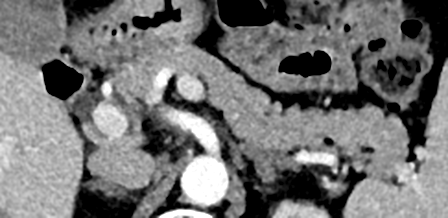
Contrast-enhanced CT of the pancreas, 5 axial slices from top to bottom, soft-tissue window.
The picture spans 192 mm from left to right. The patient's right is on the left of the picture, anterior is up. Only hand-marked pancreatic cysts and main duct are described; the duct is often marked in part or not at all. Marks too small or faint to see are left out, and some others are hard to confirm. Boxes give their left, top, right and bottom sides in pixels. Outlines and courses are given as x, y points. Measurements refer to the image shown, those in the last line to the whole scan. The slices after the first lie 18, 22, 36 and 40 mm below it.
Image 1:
No pancreatic cyst is seen on this slice. The main pancreatic duct runs in this plane for about 9 mm, about 3 mm wide. Course of the main duct: (231, 89) (239, 99).
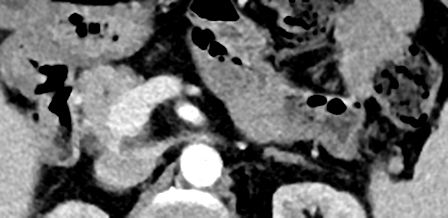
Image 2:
This slice does not pass through a cyst. The main duct crosses this plane, about 3 mm wide. Position of the main duct: (106, 90).
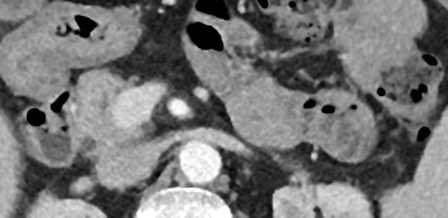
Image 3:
This slice does not pass through a cyst. The main pancreatic duct is cut across, about 3 mm in caliber. Main duct: (104, 103).
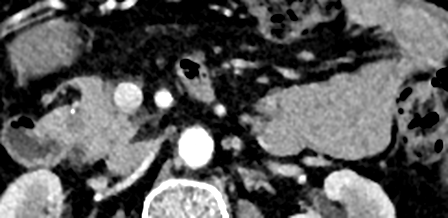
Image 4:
This slice shows a cystic lesion in the pancreas, about 9 x 7 mm. Cyst: left=65, top=115, right=84, bottom=131.
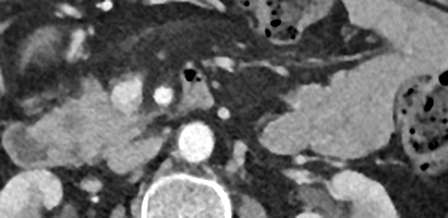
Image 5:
A cystic lesion is seen in the pancreas; it measures about 11 by 8 mm here. It measures about 40 HU. The main pancreatic duct is cut across, about 2 mm in diameter. Cyst: left=58, top=114, right=81, bottom=131. Position of the main duct: (104, 146).
Conclusion: One cystic lesion in the pancreas, 15 mm. The main duct measures up to about 3 mm.